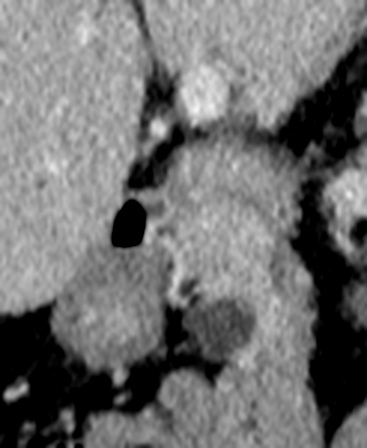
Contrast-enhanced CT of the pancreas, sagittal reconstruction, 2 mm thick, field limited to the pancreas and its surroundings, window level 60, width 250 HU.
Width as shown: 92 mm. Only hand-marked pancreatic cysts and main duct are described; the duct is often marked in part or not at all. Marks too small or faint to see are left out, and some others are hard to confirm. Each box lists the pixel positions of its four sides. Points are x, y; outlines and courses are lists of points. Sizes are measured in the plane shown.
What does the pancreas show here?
There is a pancreatic cystic lesion, measuring about 1.8 x 1.5 cm on this plane. It measures about 5 HU. Outline of the cyst: (221, 299) (233, 300) (244, 310) (253, 312) (255, 314) (255, 325) (248, 342) (243, 347) (224, 362) (216, 362) (201, 354) (195, 346) (193, 333) (183, 322) (191, 309) (207, 307).